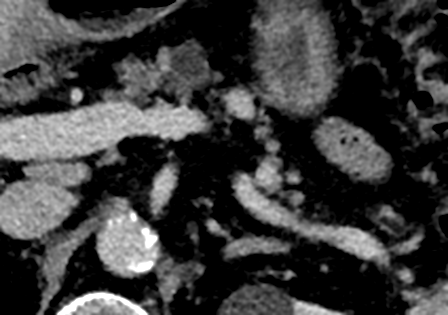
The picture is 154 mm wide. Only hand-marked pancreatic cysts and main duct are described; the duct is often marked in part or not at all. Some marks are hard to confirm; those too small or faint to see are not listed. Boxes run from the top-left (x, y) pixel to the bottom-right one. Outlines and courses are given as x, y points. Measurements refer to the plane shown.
Portal venous CT of the pancreas, axial image, 3 mm slab, field limited to the pancreas and its surroundings, abdominal window (level 60, width 250 HU).
Pancreatic cystic lesion, about 13 x 12 mm in this plane. It measures about 0 HU. Cyst: (171, 41) to (204, 76).